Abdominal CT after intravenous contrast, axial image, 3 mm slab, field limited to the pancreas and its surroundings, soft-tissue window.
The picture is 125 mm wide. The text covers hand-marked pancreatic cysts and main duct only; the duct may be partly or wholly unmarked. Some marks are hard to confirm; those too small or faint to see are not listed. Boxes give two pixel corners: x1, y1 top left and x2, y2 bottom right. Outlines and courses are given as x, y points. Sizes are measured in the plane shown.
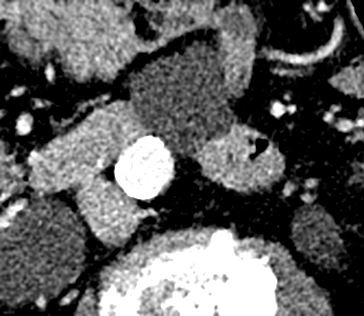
Findings: There is a pancreatic cystic lesion, measuring about 40 x 36 mm on this slice. It measures about 5 HU. Cyst: x1=128 y1=41 x2=233 y2=156.
Impression: Pancreatic cystic lesion.